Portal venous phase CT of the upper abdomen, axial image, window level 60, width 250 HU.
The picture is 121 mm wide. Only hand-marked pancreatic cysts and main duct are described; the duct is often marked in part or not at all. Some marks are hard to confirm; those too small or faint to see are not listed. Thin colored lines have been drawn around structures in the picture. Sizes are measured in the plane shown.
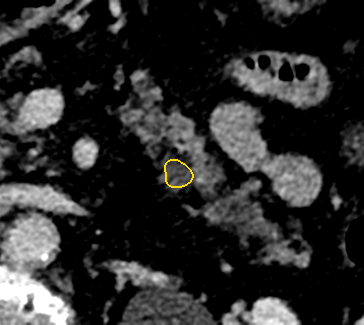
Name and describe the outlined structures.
The yellow outline marks a pancreatic cyst. Pancreatic cystic lesion, about 10 x 8 mm in this plane. It measures about 5 HU.